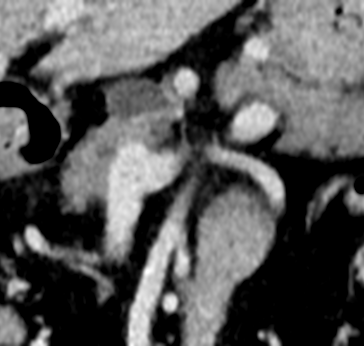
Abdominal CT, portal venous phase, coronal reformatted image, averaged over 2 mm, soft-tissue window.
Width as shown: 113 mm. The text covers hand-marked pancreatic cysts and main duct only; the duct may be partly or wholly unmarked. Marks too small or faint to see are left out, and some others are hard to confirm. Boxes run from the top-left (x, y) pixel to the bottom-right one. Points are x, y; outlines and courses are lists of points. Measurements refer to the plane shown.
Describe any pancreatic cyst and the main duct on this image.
This plane shows a cystic lesion in the pancreas, about 18 by 14 mm. It measures about 15 HU. The edge of the cyst runs through 132,75 145,77 156,84 159,87 160,97 155,103 144,106 136,115 125,120 119,120 112,113 108,103 105,94 106,87 114,80.